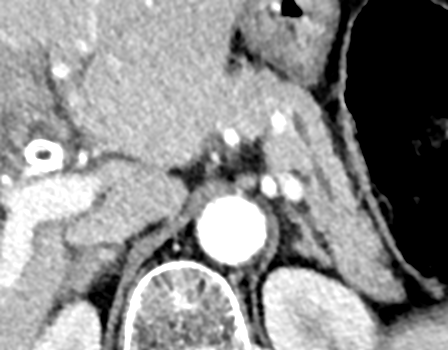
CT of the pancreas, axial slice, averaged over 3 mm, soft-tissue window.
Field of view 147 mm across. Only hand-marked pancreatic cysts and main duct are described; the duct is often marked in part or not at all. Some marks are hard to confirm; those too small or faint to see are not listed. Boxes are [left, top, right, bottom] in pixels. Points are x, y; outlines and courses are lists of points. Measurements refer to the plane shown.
FINDINGS: This slice does not pass through a cyst. The main duct is cut in three separate segments on this slice, about 3 mm in caliber. First duct segment: (298, 125). Second duct segment: (304, 179). The third duct segment runs through 318,171 329,195.
Conclusion: Main pancreatic duct up to about 3 mm in this view.